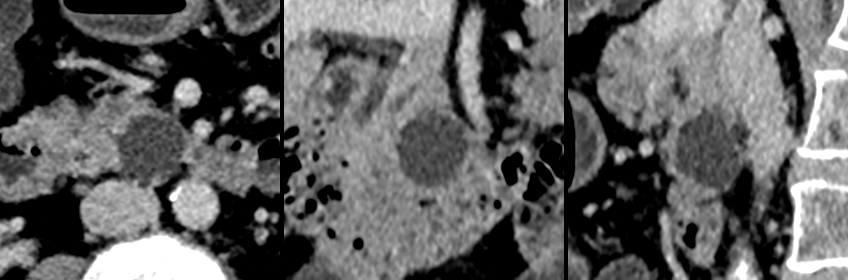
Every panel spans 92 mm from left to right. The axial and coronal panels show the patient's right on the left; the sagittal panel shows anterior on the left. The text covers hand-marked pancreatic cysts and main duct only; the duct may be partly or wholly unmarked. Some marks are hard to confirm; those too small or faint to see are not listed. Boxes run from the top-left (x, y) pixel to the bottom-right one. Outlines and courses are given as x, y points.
CT of the pancreas, three planes through a lesion (from the left: axial, coronal, sagittal), soft-tissue window.
Findings: All three panels show a cystic lesion in the pancreas. Dimensions on these planes: 24 (transverse) x 23 (AP) x 28 (craniocaudal) mm. It measures about 10 HU. The main duct can be seen on the sagittal panel, about 3 mm in diameter. Cyst on the axial panel at (113, 115) to (186, 184). Cyst on the coronal panel at (396, 108) to (469, 187). Position of the cyst on the sagittal panel: (675, 105) to (742, 188).
Impression: 28 mm cystic lesion in the pancreas.